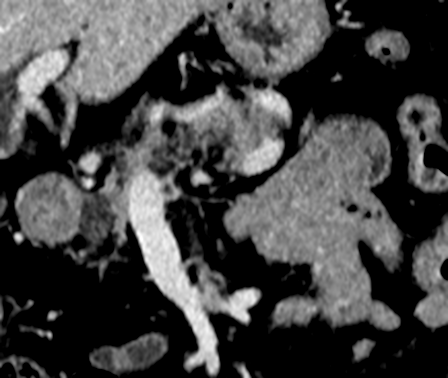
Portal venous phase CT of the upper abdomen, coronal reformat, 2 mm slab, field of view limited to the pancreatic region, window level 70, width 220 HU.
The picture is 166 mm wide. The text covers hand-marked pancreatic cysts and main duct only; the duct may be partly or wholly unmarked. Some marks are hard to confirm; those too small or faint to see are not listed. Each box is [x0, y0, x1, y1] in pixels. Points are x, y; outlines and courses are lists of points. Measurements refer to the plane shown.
A cystic lesion is seen in the pancreas; it measures about 23 by 14 mm here. Its attenuation is about 10 HU. The main pancreatic duct is cut across, about 4 mm in diameter. Position of the cyst: [80, 193, 115, 253]. Main duct at (121, 171).